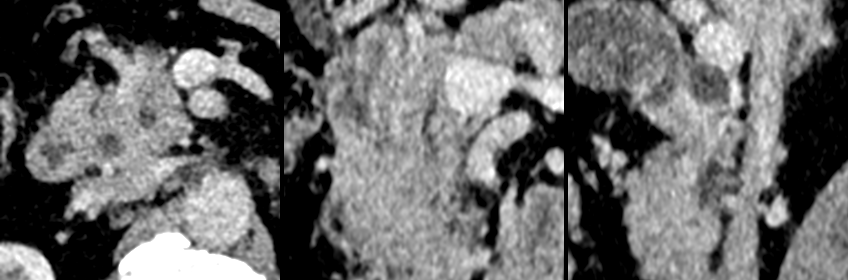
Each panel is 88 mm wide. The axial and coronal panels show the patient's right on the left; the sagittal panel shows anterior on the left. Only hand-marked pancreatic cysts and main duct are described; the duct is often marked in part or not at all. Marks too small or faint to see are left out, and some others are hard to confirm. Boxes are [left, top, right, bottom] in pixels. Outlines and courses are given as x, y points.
Portal venous CT of the pancreas, axial, coronal and sagittal images through one lesion, left to right, window level 50, width 250 HU.
All three panels show a cyst in the pancreas. Dimensions on these planes: 3 (transverse) x 6 (AP) x 7 (craniocaudal) mm. The main duct can be seen on the coronal panel, about 3 mm wide. At its closest the lesion is about 16 mm from the main duct. Cyst on the axial panel at [89, 98, 99, 116]. Cyst on the coronal panel: (378, 145). Cyst on the sagittal panel: [666, 144, 684, 164].